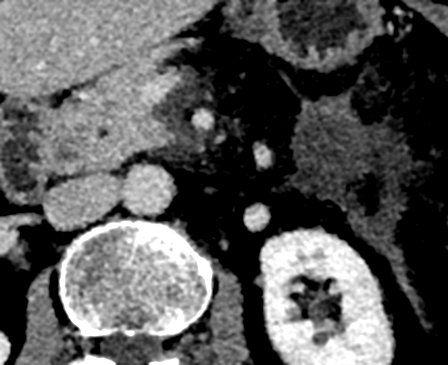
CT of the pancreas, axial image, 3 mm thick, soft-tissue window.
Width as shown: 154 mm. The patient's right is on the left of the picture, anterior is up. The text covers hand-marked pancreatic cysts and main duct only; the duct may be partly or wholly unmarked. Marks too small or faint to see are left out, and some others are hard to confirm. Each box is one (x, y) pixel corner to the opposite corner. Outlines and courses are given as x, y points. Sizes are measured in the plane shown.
On this image: This slice does not pass through a cyst. The main duct crosses this plane, about 3 mm in diameter. Main duct at (103, 132).
Impression: Main pancreatic duct up to about 3 mm in this view.